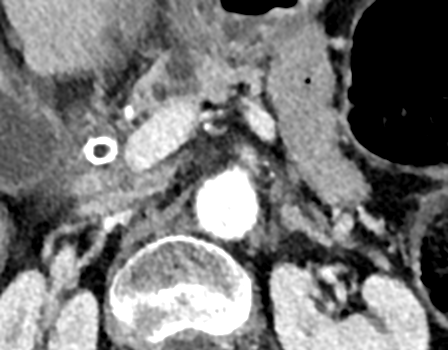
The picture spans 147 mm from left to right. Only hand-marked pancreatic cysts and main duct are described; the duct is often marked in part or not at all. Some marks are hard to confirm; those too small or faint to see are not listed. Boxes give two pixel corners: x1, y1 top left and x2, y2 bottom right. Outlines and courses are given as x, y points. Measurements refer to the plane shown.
Portal venous CT of the pancreas, axial slice, soft-tissue window.
One pancreatic cystic lesion appears as two separate parts on this slice. They are listed from left to right on the picture. The first is about 6 x 5 mm. The second is about 12 x 11 mm. The second measures about 10 HU, against about 65 HU in the tissue around it. The main duct crosses this plane, about 3 mm in caliber. First part at x1=153 y1=84 x2=170 y2=100. Second part at x1=164 y1=47 x2=197 y2=81. Position of the main duct: (186, 88).